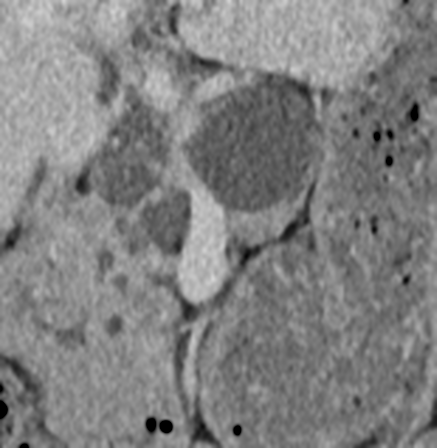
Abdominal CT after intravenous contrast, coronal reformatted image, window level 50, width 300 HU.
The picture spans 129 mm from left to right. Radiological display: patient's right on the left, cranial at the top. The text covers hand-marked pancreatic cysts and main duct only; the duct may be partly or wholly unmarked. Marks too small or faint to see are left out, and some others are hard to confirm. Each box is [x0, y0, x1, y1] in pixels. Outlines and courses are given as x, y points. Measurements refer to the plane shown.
This plane shows four cystic areas. They are listed from left to right on the picture. The first measures about 5 mm. The second is about 29 by 18 mm. The third is about 20 x 15 mm. The fourth measures about 42 by 35 mm. The second, third and fourth are parts of one lesion that join on other planes. The second and third are under 3 mm apart and together measure about 44 x 25 mm. The second measures about 20 HU. The attenuation of the third is about 15 HU. The fourth measures about 10 HU, against about 65 HU in the tissue around it. Position of the first area: [108, 318, 122, 332]. The edge of the second area runs through 133,111 141,112 147,117 154,131 165,143 168,154 165,162 153,162 150,165 150,169 154,173 161,175 156,186 134,205 123,207 113,205 101,194 101,187 107,177 101,163 106,155 113,152 119,146 122,134. Outline of the third area: 171,189 180,190 187,195 190,205 189,224 185,239 176,247 172,254 166,254 160,250 157,242 139,225 139,220 144,204 156,203 166,191. The edge of the fourth area runs through 278,79 295,83 299,92 314,109 315,119 311,125 310,136 318,144 316,155 306,174 294,189 293,198 283,200 270,209 255,212 230,209 212,196 190,166 188,151 193,145 197,130 202,125 205,113 222,107 236,92.